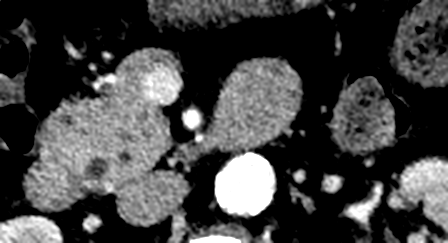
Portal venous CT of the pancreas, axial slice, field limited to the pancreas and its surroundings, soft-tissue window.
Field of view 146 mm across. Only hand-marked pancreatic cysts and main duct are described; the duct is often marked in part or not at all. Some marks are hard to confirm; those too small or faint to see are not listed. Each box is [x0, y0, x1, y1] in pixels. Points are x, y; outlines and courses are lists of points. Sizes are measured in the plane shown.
The main pancreatic duct is cut across, about 4 mm wide. Main duct at (123, 156).